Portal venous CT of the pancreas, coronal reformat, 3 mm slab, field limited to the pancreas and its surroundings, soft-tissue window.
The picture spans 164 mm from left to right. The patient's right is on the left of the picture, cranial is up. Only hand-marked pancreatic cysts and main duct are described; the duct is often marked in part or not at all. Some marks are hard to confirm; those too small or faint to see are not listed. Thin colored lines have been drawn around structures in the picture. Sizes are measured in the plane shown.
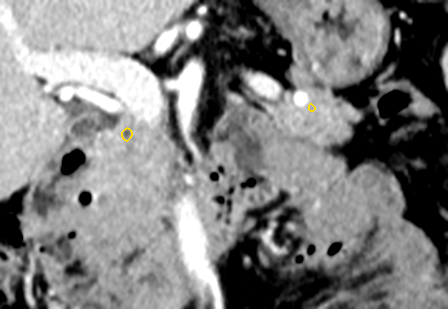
- Outlines: The yellow outline marks the main pancreatic duct.
- Cysts: No pancreatic cyst is seen on this plane.
- Main duct: The main duct crosses this plane, about 4 mm in caliber.
- Impression: Main duct up to about 4 mm wide where seen.